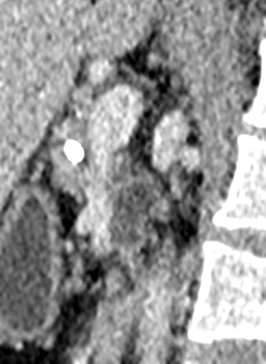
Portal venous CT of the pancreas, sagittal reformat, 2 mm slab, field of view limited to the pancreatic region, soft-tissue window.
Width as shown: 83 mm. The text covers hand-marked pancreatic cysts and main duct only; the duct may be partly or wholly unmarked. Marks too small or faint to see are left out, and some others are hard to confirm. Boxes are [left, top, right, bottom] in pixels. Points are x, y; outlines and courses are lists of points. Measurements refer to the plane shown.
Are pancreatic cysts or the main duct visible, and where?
A cyst is seen in the pancreas; it measures about 13 x 11 mm here. It measures about 10 HU. Position of the cyst: [116, 184, 155, 221].